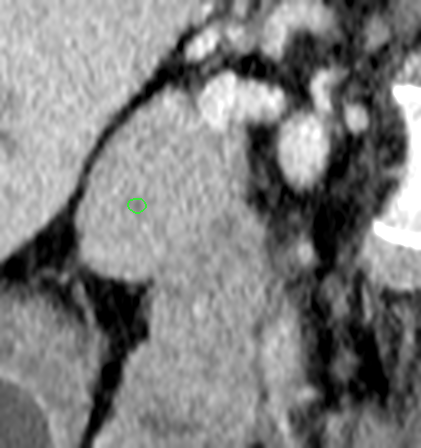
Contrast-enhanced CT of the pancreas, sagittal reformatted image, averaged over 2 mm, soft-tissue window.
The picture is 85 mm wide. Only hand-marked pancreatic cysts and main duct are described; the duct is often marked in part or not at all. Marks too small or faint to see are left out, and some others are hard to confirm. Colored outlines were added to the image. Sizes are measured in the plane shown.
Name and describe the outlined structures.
The structure outlined in green is the main pancreatic duct. This plane does not pass through a cyst. The main duct crosses this plane, about 2 mm in caliber.